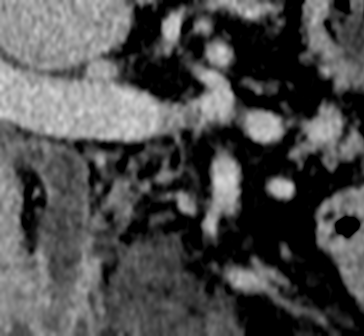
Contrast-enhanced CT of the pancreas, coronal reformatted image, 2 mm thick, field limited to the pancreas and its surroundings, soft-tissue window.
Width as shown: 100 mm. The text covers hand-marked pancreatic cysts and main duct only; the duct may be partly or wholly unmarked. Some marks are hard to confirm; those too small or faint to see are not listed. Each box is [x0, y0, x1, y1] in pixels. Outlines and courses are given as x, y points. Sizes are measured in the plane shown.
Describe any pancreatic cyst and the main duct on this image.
A single pancreatic lesion appears as two separate cystic areas that join on other planes. From left to right on the picture: The first is about 3.1 x 2.2 cm. The first is cut off by the edge of the picture. The second is about 14 x 10 mm. The picture's edge cuts through the second. The first measures about 0 HU. The edge of the first part runs through 158,237 168,237 171,240 177,256 187,264 194,279 195,290 199,293 200,301 198,302 190,300 176,292 170,293 173,298 181,300 188,312 192,335 145,335 140,325 119,308 122,292 120,279 123,260 120,253 122,249 148,246. The edge of the second part runs through 213,303 228,303 232,306 232,311 228,319 242,330 243,335 210,335 210,330 217,324 220,318 207,312 204,309 204,305.